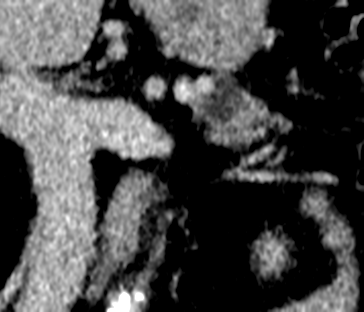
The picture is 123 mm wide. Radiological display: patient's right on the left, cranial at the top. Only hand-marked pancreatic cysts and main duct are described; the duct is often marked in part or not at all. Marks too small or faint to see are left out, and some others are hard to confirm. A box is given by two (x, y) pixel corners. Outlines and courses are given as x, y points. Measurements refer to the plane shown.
Abdominal CT, portal venous phase, coronal reformatted image, averaged over 2 mm, window level 60, width 250 HU.
There is a pancreatic cystic lesion, measuring about 15 x 11 mm on this plane. It measures about -5 HU. Cyst: (202, 78)-(242, 122).